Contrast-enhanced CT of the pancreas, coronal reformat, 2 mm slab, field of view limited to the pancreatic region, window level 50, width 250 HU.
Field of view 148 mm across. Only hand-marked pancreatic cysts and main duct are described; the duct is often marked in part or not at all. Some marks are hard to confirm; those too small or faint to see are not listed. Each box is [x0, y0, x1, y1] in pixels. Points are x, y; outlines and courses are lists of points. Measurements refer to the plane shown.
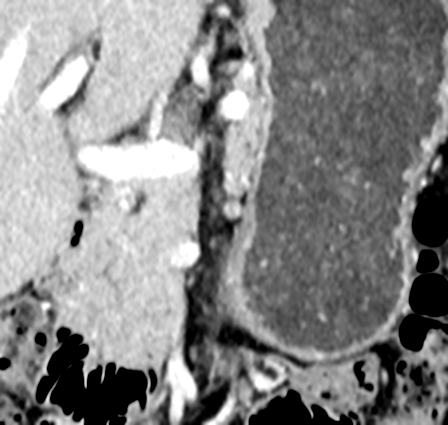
FINDINGS: The main duct crosses this plane, about 4 mm wide. Main duct at (136, 209).
Conclusion: Main pancreatic duct up to about 4 mm in this view.